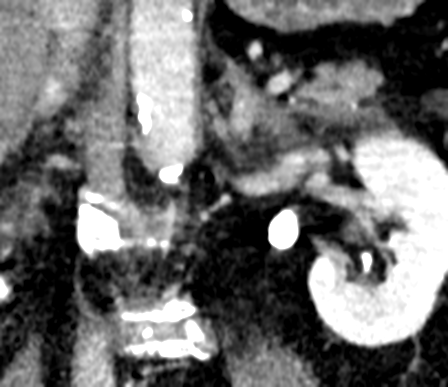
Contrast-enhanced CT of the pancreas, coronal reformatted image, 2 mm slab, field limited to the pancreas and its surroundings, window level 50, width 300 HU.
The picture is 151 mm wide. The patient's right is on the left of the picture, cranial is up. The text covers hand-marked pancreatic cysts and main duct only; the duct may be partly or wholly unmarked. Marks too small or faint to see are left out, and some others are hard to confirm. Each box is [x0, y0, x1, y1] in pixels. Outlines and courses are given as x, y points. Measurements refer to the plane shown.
No pancreatic cyst is seen on this plane. The main duct crosses this plane, about 3 mm wide. Main duct at (336, 87).